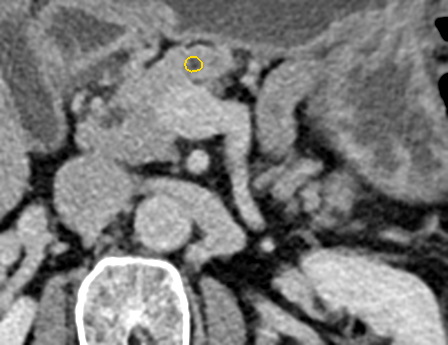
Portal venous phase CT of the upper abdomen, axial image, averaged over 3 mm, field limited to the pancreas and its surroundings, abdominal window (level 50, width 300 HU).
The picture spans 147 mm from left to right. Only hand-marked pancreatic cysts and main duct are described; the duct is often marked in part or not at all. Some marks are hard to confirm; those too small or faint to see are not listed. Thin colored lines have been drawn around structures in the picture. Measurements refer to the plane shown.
FINDINGS: The structure outlined in yellow is the main pancreatic duct. This slice does not pass through a cyst. The main duct crosses this plane, about 4 mm in diameter.
Conclusion: Main pancreatic duct up to about 4 mm in this view.